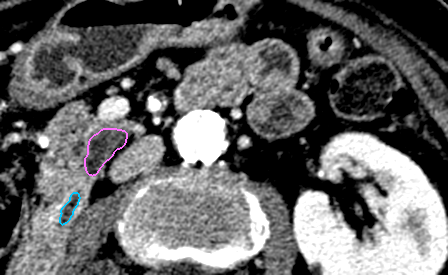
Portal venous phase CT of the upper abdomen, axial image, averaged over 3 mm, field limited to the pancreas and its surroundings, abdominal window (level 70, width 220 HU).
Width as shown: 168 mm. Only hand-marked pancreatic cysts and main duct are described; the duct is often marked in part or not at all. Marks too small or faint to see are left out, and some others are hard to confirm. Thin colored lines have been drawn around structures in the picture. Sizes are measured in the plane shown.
The structure outlined in pink is a cystic lesion of the pancreas. The structure outlined in blue is the main pancreatic duct. Pancreatic cyst, about 21 by 10 mm in this plane. Its attenuation is about 20 HU; the surrounding tissue measures about 75 HU. The main pancreatic duct runs in this plane for about 13 mm, about 4 mm in caliber.